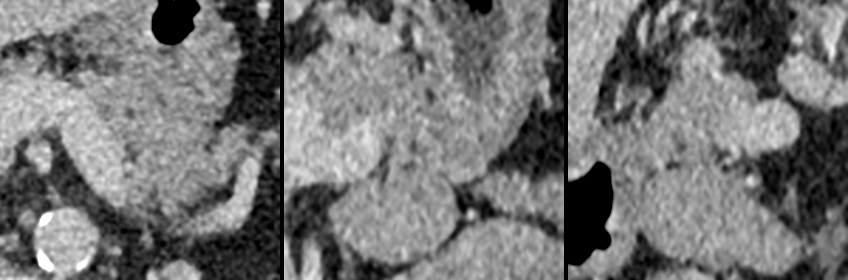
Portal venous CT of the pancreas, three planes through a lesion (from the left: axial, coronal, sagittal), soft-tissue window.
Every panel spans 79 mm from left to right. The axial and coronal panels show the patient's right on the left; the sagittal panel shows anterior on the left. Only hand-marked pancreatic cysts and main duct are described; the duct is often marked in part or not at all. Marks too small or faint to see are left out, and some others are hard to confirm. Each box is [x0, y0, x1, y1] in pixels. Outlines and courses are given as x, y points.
Pancreatic cyst, seen in three planes. On these planes it measures about 3 mm transverse, 4 mm anteroposterior and 7 mm craniocaudal. Cyst on the axial panel: (129, 112). Cyst on the coronal panel: (412, 149). Cyst on the sagittal panel: [673, 132, 686, 156].